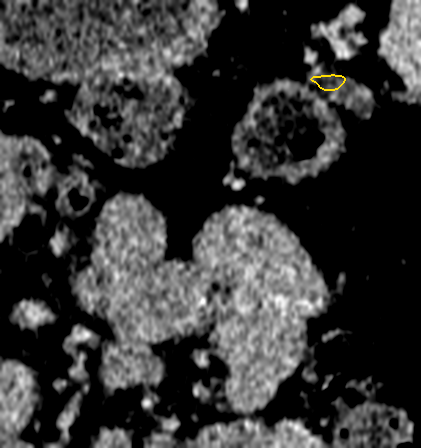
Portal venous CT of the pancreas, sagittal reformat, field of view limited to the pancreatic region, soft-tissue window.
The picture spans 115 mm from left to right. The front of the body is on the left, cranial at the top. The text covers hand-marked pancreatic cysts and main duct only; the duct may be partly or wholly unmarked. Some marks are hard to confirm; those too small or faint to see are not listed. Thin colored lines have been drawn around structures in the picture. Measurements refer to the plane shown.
The yellow outline marks a pancreatic cyst. A cyst is seen in the pancreas; it measures about 9 x 4 mm here.